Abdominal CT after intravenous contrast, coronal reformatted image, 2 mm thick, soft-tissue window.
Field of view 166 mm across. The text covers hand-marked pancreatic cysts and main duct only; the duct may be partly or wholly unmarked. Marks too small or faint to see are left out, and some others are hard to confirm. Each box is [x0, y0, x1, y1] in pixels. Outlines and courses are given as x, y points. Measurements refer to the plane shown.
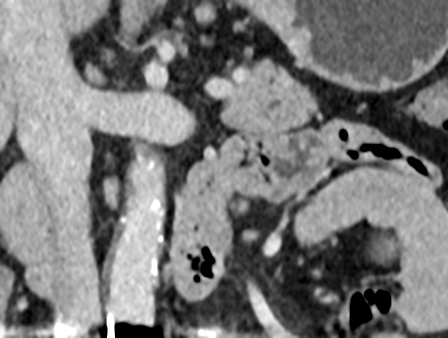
This plane does not pass through a cyst. The main duct crosses this plane, about 3 mm in diameter. Main duct at (274, 103).